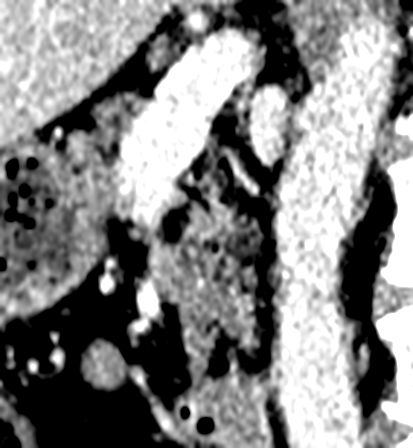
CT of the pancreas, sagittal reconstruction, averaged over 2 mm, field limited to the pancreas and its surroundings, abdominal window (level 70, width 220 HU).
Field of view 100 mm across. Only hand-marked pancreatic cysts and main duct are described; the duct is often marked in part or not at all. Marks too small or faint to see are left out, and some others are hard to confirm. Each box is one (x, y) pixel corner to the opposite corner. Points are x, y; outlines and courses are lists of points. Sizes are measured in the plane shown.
Pancreatic cyst, about 8 by 4 mm in this plane. Position of the cyst: (219, 234) to (252, 253).